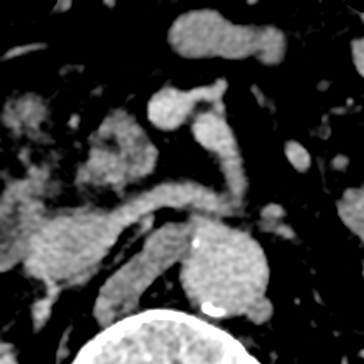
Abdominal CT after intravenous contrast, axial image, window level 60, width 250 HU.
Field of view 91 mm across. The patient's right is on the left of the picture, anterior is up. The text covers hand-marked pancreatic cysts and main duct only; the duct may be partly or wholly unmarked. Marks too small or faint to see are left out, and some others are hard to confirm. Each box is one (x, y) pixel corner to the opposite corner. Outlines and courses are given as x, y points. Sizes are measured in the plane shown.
{"cysts": "A cyst is seen in the pancreas; it measures about 5 mm here.", "position": "Cyst at (100, 133) to (119, 152).", "impression": "Pancreatic cyst."}